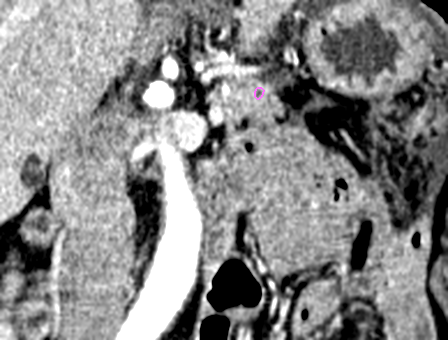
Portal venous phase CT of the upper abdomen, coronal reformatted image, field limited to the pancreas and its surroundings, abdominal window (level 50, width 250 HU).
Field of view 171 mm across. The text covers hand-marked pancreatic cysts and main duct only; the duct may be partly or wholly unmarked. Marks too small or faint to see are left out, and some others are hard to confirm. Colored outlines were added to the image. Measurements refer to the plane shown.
The structure outlined in pink is the main pancreatic duct. This plane does not pass through a cyst. The main pancreatic duct is cut across, about 2 mm in diameter.